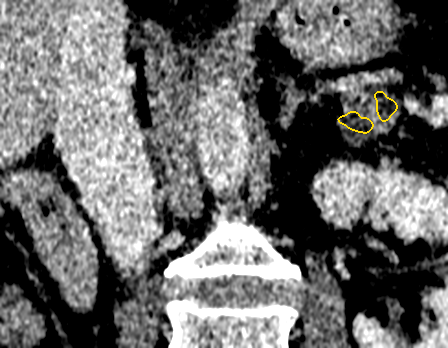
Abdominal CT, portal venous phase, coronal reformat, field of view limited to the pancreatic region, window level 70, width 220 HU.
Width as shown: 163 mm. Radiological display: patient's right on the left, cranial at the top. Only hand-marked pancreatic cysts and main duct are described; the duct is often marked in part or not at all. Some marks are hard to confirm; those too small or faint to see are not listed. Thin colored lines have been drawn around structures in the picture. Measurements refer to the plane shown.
The structures outlined in yellow are cystic lesions of the pancreas. This plane shows two cysts in the pancreas. From left to right on the picture: The first is about 12 by 6 mm. The second is about 10 x 7 mm. The second measures about -15 HU.